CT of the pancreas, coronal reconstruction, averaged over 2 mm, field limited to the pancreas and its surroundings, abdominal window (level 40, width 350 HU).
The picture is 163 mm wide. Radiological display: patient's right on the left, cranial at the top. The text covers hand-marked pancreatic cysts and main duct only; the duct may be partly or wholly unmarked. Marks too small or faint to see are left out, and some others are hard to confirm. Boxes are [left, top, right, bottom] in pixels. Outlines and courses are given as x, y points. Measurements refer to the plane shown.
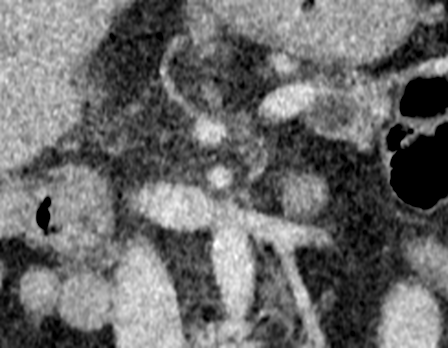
Two pancreatic cystic lesions are seen on this plane. They are listed from left to right on the picture. The first is about 16 x 9 mm. The second measures about 4.2 x 2.1 cm. The attenuation of the second is about 10 HU. First cyst at [69, 242, 108, 270]. The edge of the second cyst runs through 264,66 271,67 276,74 310,75 316,71 329,71 348,77 371,77 372,82 370,87 357,87 349,95 355,108 355,119 340,128 328,129 320,127 310,111 312,99 324,94 327,91 325,86 306,82 282,83 260,73 259,69.